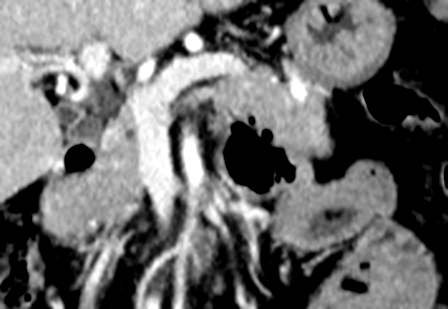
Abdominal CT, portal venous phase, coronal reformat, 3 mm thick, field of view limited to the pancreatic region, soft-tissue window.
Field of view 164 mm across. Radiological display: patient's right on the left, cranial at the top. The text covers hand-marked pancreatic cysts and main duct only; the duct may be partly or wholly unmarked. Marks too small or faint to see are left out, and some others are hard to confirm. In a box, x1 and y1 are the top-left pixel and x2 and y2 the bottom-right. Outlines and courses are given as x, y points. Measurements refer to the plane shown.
On this image: This plane does not pass through a cyst. The main pancreatic duct is cut across, about 3 mm in caliber. Position of the main duct: (130, 135).
Summary: Main duct up to about 3 mm wide where seen.